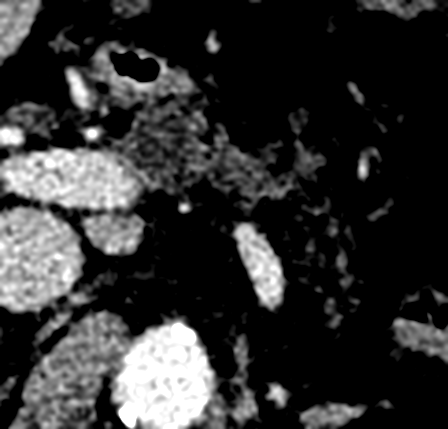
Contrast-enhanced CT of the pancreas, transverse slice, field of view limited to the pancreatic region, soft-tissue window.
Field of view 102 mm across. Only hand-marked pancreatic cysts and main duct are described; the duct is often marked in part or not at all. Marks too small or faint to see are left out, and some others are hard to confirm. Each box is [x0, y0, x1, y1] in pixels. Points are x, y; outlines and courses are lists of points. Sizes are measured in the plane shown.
Pancreatic cyst, about 18 by 15 mm in this plane. Its attenuation is about 0 HU. Outline of the cyst: 163,112 178,116 190,135 189,175 186,180 172,188 156,183 137,166 133,159 129,138 136,119.